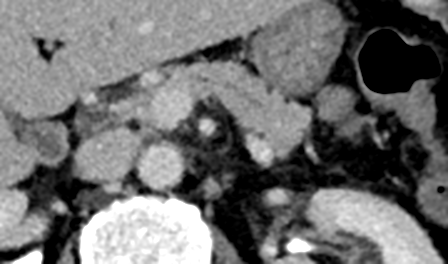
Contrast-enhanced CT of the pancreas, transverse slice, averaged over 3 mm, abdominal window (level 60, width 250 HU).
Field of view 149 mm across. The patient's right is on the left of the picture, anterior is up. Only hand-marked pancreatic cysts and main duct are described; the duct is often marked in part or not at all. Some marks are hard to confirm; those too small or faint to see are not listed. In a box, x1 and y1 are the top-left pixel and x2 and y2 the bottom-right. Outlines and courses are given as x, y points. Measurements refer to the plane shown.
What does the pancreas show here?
No pancreatic cyst is seen on this slice. The main pancreatic duct meets this plane in three places, about 2 mm in diameter. First duct segment: (203, 79). Position of the second duct segment: (227, 85). Position of the third duct segment: (254, 102).